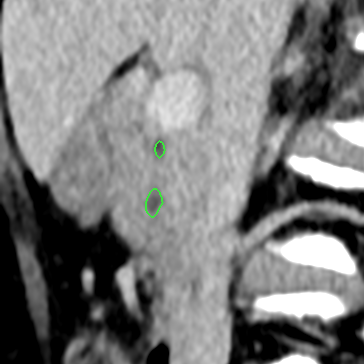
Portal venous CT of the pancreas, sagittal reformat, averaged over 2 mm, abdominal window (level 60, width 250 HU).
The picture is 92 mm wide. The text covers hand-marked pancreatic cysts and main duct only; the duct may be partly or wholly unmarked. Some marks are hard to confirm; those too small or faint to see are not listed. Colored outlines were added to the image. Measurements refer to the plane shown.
Findings: The structures outlined in green are cystic lesions of the pancreas. There are two pancreatic cystic lesions in view. They are listed from left to right, the upper first where one lies above another. The first measures about 4 mm. The second measures about 7 by 4 mm.
IMPRESSION: Two pancreatic cysts in this view.